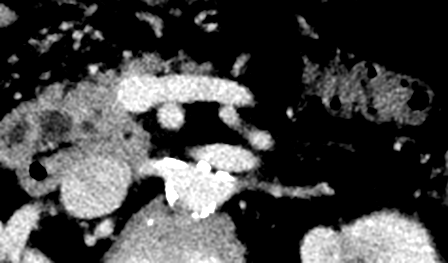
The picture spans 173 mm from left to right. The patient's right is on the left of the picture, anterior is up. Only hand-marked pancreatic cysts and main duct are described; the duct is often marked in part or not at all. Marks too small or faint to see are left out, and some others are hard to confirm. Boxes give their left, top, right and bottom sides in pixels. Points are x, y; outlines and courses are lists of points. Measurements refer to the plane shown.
CT of the pancreas, transverse slice, 3 mm thick, abdominal window (level 70, width 220 HU).
Description: No pancreatic cyst is seen on this slice. The main duct crosses this plane, about 3 mm wide. Position of the main duct: (97, 112).
Impression: Main pancreatic duct up to about 3 mm in this view.